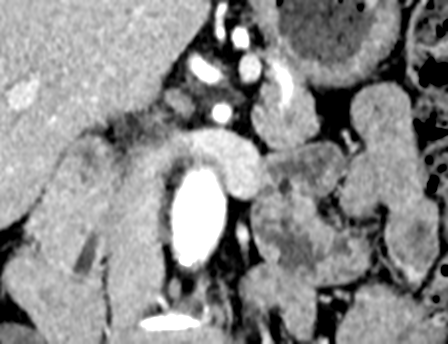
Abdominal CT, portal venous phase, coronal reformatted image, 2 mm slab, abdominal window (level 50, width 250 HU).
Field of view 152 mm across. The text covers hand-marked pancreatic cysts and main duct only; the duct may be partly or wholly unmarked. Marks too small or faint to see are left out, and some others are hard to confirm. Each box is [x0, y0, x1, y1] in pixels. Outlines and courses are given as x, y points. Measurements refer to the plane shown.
- Cysts: No pancreatic cyst is seen on this plane.
- Main duct: The main pancreatic duct is cut across, about 2 mm in diameter.
- Position: Position of the main duct: (289, 118).
- Impression: Main pancreatic duct up to about 2 mm in this view.